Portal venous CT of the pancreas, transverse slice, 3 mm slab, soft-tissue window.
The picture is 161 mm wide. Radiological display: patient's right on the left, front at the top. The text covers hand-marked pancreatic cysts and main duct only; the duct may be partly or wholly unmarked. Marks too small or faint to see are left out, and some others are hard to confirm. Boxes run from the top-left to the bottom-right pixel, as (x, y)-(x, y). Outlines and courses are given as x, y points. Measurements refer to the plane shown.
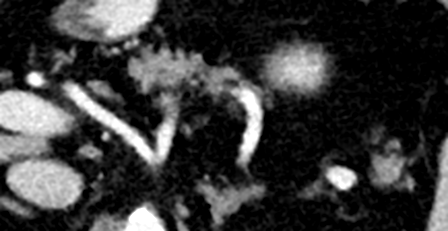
No pancreatic cyst is seen on this slice. The main pancreatic duct is cut across, about 2 mm in diameter. Main duct at (159, 70).